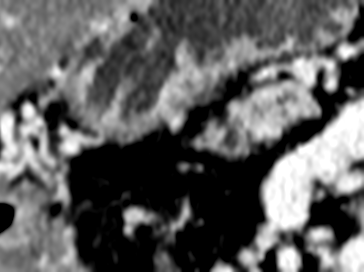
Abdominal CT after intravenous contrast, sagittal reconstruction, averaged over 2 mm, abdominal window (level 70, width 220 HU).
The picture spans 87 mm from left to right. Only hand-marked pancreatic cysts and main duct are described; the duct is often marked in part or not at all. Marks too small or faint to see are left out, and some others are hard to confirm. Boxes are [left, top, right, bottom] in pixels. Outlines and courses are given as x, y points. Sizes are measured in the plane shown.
A cyst is seen in the pancreas; it measures about 8 by 4 mm here. The main duct crosses this plane, about 3 mm in diameter. Cyst at [219, 117, 238, 150]. Position of the main duct: (282, 100).